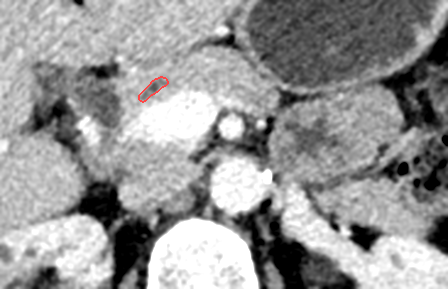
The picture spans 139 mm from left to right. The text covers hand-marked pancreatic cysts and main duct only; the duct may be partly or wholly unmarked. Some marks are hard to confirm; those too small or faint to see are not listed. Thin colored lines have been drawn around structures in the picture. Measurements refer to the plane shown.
Abdominal CT, portal venous phase, axial slice, 3 mm thick, abdominal window (level 60, width 250 HU).
Findings: The red outline marks the main pancreatic duct. This slice does not pass through a cyst. The main duct can be followed for about 10 mm on this slice, about 3 mm in caliber.
Summary: Main pancreatic duct up to about 3 mm in this view.